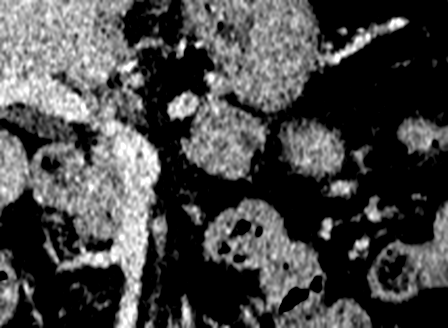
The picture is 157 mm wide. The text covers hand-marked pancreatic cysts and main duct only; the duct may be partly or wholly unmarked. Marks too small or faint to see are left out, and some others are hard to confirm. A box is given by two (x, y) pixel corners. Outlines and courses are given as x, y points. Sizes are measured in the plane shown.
Abdominal CT, portal venous phase, coronal reformat, field limited to the pancreas and its surroundings, abdominal window (level 70, width 220 HU).
This plane shows a cyst in the pancreas, about 4 mm. The distance from it to the main pancreatic duct is about 7 mm. The main pancreatic duct is cut across, about 3 mm in caliber. Cyst: (108, 214). Position of the main duct: (113, 177).